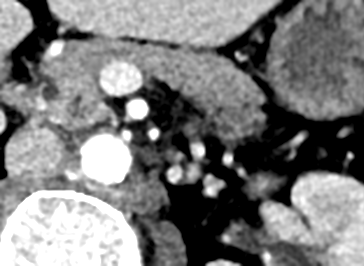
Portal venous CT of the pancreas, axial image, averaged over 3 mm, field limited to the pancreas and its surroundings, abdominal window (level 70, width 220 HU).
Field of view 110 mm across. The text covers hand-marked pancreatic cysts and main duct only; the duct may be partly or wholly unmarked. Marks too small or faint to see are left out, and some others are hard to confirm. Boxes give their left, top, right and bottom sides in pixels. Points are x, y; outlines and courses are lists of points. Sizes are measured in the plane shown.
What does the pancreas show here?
This slice shows a cyst in the pancreas, about 7 x 5 mm. A 7 mm stretch of the main pancreatic duct lies in the plane, about 2 mm in diameter. Position of the cyst: left=71, top=95, right=85, bottom=116. The main duct runs through (114, 51) (123, 51).